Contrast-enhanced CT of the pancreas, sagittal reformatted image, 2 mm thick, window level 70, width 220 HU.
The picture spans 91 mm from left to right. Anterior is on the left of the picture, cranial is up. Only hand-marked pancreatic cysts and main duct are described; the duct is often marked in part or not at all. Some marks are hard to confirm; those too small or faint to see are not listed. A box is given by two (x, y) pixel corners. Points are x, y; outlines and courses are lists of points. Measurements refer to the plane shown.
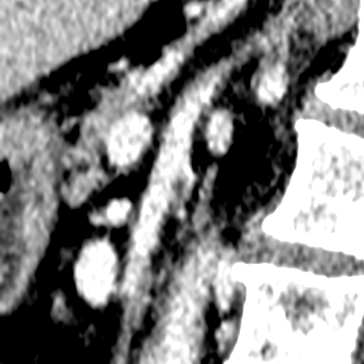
Description: A cystic lesion is seen in the pancreas; it measures about 4 mm here. Position of the cyst: (80, 167).
Summary: Pancreatic cystic lesion.